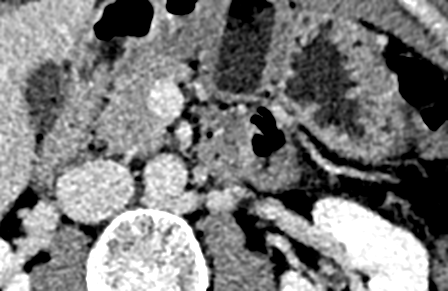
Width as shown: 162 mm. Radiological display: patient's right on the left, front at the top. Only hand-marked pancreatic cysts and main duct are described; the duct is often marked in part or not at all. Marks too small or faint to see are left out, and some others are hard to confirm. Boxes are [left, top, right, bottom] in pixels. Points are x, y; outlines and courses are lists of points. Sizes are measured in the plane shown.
CT of the pancreas, axial slice, averaged over 3 mm, field of view limited to the pancreatic region, window level 70, width 220 HU.
Description: There is a pancreatic cyst, measuring about 3 mm on this slice. Cyst: (129, 124).
Summary: Cyst in the pancreas.